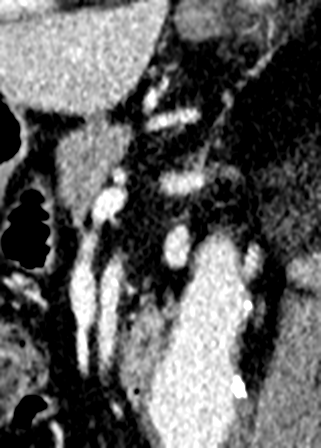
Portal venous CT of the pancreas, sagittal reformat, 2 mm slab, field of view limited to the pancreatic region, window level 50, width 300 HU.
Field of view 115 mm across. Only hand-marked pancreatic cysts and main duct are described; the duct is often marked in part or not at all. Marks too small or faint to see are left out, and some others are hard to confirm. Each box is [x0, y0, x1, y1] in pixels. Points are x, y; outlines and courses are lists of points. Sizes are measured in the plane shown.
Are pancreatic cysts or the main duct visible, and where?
This plane does not pass through a cyst. The main pancreatic duct is cut across, about 3 mm wide. Main duct: (88, 154).